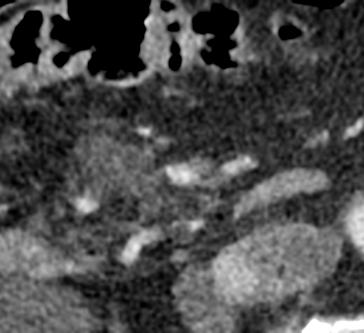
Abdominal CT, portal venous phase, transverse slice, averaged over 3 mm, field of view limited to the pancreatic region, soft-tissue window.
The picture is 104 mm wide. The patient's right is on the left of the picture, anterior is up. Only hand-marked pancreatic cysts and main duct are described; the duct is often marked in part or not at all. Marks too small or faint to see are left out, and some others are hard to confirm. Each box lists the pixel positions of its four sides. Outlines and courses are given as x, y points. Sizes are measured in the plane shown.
Description: A cyst is seen in the pancreas; it measures about 2.2 x 1.5 cm here. Position of the cyst: left=85, top=136, right=155, bottom=195.
IMPRESSION: Pancreatic cyst.